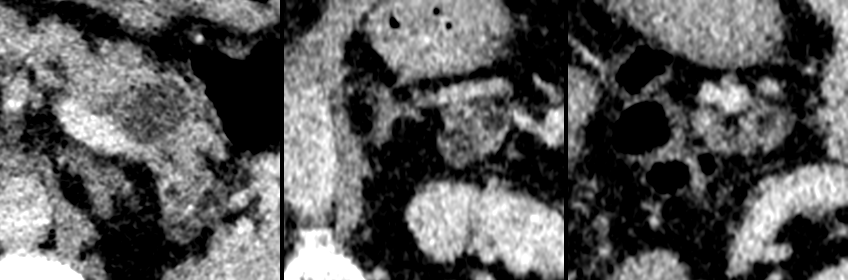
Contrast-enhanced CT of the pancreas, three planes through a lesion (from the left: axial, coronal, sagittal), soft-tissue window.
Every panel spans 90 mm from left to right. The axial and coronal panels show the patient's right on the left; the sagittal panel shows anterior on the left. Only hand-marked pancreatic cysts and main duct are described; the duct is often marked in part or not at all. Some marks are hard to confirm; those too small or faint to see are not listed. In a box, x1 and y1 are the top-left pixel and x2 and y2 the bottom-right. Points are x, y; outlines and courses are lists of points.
All three panels show a cyst in the pancreas. Here it spans about 7 mm from side to side, 7 mm from front to back and 9 mm from top to bottom. Two further cysts are also in view. Cyst on the axial panel: x1=199 y1=189 x2=221 y2=209. Cyst on the coronal panel: x1=483 y1=107 x2=505 y2=134. Cyst on the sagittal panel at x1=756 y1=110 x2=776 y2=136.